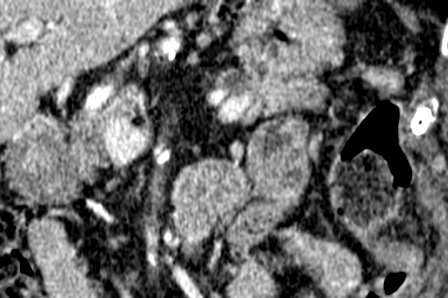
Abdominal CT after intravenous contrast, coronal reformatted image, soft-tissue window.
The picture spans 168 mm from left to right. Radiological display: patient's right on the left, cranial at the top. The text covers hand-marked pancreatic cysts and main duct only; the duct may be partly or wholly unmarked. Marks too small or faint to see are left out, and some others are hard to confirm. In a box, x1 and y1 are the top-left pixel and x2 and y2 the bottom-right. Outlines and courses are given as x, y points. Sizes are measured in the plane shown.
The main pancreatic duct is cut across, about 3 mm wide. Main duct: (87, 139).